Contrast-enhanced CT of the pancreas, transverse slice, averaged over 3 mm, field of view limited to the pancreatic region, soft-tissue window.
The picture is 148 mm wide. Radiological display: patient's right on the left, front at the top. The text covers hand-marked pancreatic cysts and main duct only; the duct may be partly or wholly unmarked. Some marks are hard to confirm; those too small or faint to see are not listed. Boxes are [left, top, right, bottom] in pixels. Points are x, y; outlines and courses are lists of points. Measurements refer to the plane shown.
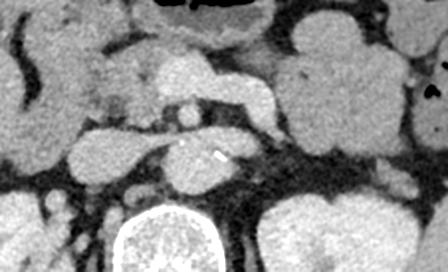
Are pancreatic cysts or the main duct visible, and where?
This slice does not pass through a cyst. The main duct crosses this plane, about 3 mm wide. Position of the main duct: (143, 76).